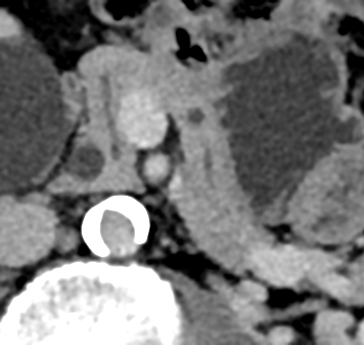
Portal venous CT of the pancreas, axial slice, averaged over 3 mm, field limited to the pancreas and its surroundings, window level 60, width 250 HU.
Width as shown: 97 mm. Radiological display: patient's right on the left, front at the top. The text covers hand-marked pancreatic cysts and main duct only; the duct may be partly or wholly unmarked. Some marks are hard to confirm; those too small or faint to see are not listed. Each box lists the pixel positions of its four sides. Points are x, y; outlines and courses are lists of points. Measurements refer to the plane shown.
Pancreatic cyst, about 5 mm in this plane. The main pancreatic duct meets this plane in three places, 2 to 4 mm in caliber. Cyst: left=187, top=107, right=203, bottom=124. The first duct segment runs through (104, 79) (108, 111). Position of the second duct segment: (114, 148). Position of the third duct segment: (207, 158).